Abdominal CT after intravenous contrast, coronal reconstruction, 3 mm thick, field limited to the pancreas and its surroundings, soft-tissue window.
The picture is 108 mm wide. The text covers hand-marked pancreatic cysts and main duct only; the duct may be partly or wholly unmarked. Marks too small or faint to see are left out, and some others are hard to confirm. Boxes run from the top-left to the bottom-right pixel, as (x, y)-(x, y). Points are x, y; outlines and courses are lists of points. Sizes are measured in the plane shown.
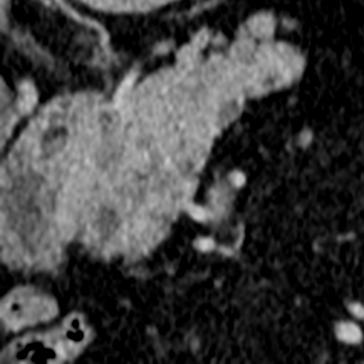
On this image: Two pancreatic cysts are seen on this plane. From left to right on the picture: The first is about 10 x 8 mm. The second measures about 9 by 5 mm. The attenuation of the first is about 10 HU. First cyst: (93, 204)-(120, 237). Second cyst at (219, 98)-(238, 123).
Summary: Two cystic lesions of the pancreas on this image.